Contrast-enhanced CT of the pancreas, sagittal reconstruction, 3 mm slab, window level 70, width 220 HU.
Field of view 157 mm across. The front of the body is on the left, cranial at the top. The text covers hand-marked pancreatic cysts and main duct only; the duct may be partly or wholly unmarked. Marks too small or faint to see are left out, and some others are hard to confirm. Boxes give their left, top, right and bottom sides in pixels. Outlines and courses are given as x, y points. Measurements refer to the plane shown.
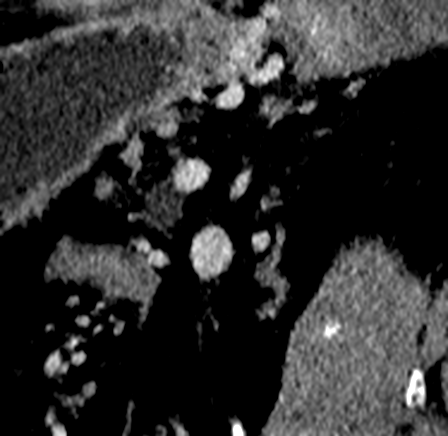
Findings: Pancreatic cystic lesion, about 20 x 14 mm in this plane. Its attenuation is about 5 HU. Position of the cyst: left=142, top=177, right=184, bottom=230.
IMPRESSION: Pancreatic cystic lesion.